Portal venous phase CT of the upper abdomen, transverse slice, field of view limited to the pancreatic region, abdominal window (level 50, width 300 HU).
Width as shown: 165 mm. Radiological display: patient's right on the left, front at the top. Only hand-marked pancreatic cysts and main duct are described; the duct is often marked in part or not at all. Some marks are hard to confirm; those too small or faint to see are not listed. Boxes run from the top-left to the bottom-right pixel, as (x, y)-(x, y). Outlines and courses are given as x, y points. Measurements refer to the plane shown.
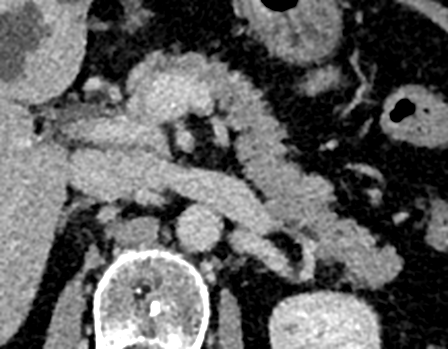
FINDINGS: The main duct can be followed for about 11 mm on this slice, about 3 mm wide. Course of the main duct: (153, 68) (175, 66).
Impression: Main pancreatic duct up to about 3 mm in this view.